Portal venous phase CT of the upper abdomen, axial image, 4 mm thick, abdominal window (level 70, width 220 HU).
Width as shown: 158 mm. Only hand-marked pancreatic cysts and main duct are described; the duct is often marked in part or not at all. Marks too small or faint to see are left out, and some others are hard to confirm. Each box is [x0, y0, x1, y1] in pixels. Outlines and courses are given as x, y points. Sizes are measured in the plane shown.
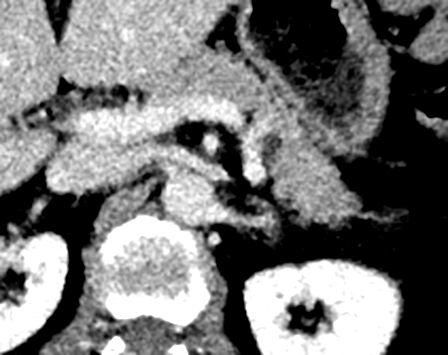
{"cysts": "This slice shows a cystic lesion in the pancreas, about 8 x 7 mm.", "measurements": "It measures about 20 HU, against about 105 HU in the tissue around it.", "main duct": "The main pancreatic duct meets this plane in three places, about 2 mm wide.", "position": "Position of the cyst: [263, 133, 282, 154]. First duct segment at (188, 83). Position of the second duct segment: (211, 70). Third duct segment at (270, 96).", "impression": "Pancreatic cystic lesion. Main duct up to about 2 mm wide where seen."}